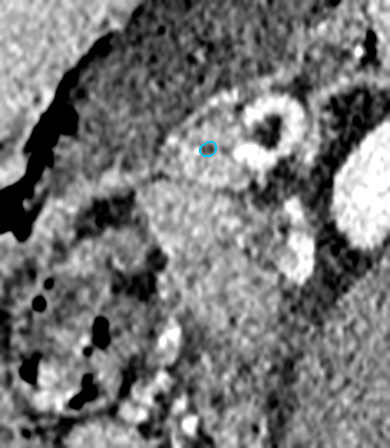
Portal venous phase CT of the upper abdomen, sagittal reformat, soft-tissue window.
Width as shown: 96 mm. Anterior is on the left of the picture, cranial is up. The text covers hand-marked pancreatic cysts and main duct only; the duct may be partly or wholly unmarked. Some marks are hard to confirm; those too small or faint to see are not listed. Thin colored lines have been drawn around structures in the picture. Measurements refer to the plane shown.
The structure outlined in blue is the main pancreatic duct. No pancreatic cyst is seen on this plane. The main pancreatic duct is cut across, about 3 mm wide.